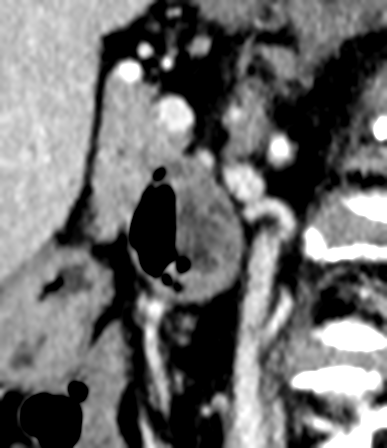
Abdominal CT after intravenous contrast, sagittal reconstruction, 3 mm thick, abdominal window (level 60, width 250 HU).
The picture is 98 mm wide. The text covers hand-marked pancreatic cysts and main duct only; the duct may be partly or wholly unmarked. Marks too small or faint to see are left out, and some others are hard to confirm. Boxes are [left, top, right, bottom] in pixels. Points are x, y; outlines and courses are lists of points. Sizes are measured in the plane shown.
- Cysts: This plane does not pass through a cyst.
- Main duct: The main duct crosses this plane, about 2 mm in diameter.
- Position: Position of the main duct: (121, 151).
- Impression: Main duct up to about 2 mm wide where seen.